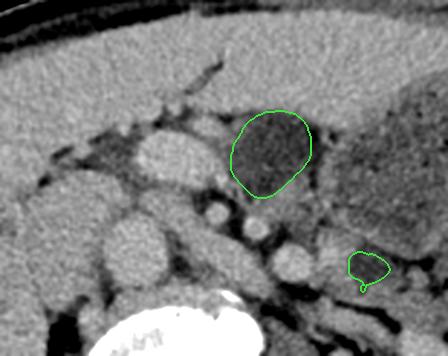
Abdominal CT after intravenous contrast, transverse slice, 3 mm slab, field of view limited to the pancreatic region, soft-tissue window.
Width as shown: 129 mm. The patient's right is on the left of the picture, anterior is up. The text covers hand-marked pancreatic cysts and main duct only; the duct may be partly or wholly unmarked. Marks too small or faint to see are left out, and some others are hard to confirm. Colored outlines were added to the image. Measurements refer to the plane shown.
The green outlines mark pancreatic cysts. Two pancreatic cystic lesions are seen on this slice. They are listed from left to right on the picture. The first measures about 2.6 x 2.0 cm. The second is about 12 by 9 mm. The attenuation of the second is about 5 HU.